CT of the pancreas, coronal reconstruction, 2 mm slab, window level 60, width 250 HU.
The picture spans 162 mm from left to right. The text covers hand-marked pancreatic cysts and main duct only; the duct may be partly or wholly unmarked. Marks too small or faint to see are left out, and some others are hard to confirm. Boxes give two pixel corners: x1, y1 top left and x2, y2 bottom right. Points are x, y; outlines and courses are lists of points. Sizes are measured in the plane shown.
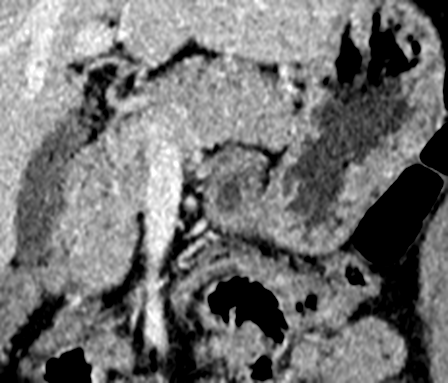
- Main duct: The main duct crosses this plane, about 3 mm in diameter.
- Position: Position of the main duct: (140, 156).
- Impression: Main duct up to about 3 mm wide where seen.